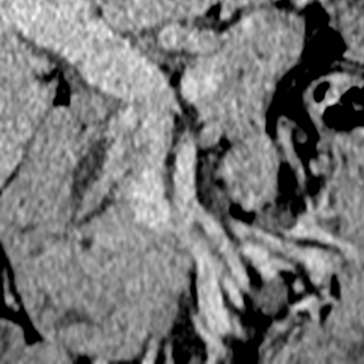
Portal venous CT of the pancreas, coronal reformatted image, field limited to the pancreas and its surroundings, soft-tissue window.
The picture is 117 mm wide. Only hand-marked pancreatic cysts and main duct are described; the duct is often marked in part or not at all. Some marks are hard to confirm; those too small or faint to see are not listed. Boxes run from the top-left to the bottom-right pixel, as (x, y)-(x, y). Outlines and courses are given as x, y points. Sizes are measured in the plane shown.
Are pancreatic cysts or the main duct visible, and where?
Pancreatic cystic lesion, about 5 mm in this plane. The distance from it to the main pancreatic duct is about 3 mm. The main pancreatic duct meets this plane in two places, about 3 mm in caliber. Cyst at (85, 242). Course of the first duct segment: (82, 222) (95, 211) (113, 188). Second duct segment at (239, 73).